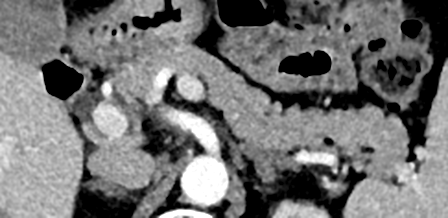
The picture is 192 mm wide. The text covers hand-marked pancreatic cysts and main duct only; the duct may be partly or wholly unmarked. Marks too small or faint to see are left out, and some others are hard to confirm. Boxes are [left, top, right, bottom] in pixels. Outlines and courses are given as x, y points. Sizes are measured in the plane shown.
CT of the pancreas, axial slice, 3 mm slab, field limited to the pancreas and its surroundings, soft-tissue window.
Findings: No pancreatic cyst is seen on this slice. The main duct can be followed for about 9 mm on this slice, about 3 mm in diameter. Course of the main duct: 231,89 239,99.
Summary: Main pancreatic duct up to about 3 mm in this view.